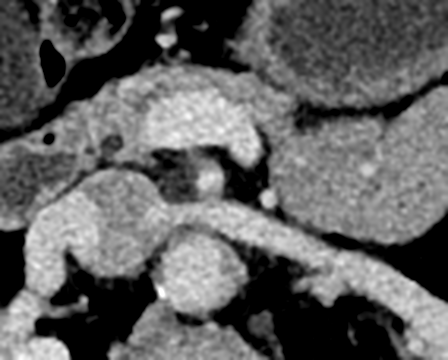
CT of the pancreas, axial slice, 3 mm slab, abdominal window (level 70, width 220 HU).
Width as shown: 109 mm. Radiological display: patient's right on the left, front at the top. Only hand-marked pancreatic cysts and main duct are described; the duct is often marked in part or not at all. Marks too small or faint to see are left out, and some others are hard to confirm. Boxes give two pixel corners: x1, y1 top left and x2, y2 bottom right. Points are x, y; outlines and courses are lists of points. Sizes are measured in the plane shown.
Description: No pancreatic cyst is seen on this slice. The main pancreatic duct runs in this plane for about 10 mm, about 3 mm wide. The main duct runs through 137,107 157,89.
Conclusion: Main duct up to about 3 mm wide where seen.